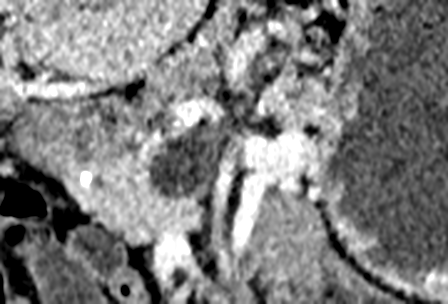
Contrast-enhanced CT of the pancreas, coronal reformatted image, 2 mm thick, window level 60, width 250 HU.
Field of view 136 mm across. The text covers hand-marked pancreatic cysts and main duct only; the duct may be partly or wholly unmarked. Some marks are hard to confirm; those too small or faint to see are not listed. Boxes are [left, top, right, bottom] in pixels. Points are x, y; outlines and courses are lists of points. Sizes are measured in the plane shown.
{"cysts": "This plane shows a cystic lesion in the pancreas, about 2.8 x 1.8 cm.", "measurements": "It measures about 10 HU.", "main duct": "The main duct is cut in two separate segments on this plane, about 3 mm wide.", "position": "Position of the cyst: [150, 124, 222, 198]. Position of the first duct segment: (98, 183). Position of the second duct segment: (295, 94).", "impression": "Pancreatic cystic lesion. Main duct up to about 3 mm wide where seen."}